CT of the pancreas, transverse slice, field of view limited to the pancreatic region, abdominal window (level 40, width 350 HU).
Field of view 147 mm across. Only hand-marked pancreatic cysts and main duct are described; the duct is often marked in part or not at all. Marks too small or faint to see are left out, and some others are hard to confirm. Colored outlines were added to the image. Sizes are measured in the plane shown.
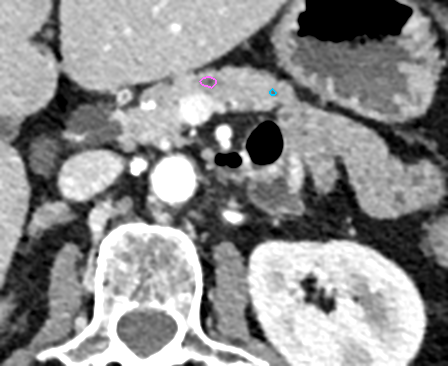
The pink outline marks the main pancreatic duct. The main duct crosses this plane, about 2 mm in caliber.